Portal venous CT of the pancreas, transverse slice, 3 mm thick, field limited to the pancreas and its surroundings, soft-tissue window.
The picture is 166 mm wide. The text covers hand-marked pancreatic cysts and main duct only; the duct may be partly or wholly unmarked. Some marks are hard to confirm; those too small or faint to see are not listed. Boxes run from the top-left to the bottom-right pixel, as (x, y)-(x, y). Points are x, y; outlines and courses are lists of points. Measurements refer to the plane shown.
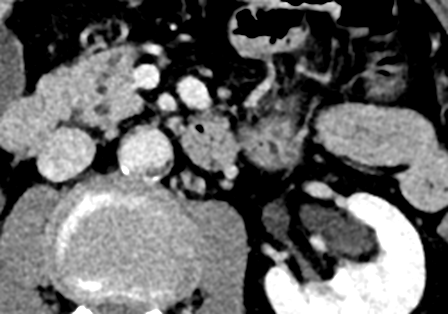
{"cysts": "Pancreatic cyst, about 6 by 4 mm in this plane.", "position": "Position of the cyst: (94, 104)-(109, 114).", "impression": "Cyst in the pancreas."}